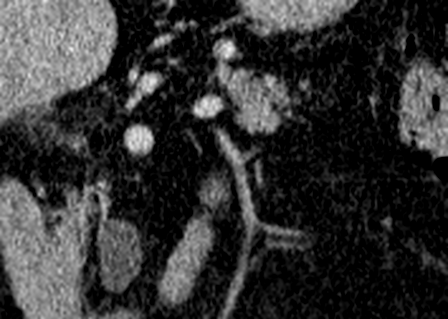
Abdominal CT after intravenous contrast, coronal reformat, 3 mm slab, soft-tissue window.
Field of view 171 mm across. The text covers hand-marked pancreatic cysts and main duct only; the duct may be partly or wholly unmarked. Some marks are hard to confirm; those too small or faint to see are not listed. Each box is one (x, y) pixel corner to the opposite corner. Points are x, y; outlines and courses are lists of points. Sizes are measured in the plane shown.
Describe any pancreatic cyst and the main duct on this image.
There is a pancreatic cystic lesion, measuring about 30 by 20 mm on this plane. It measures about 5 HU. Cyst: (96, 217) to (148, 294).